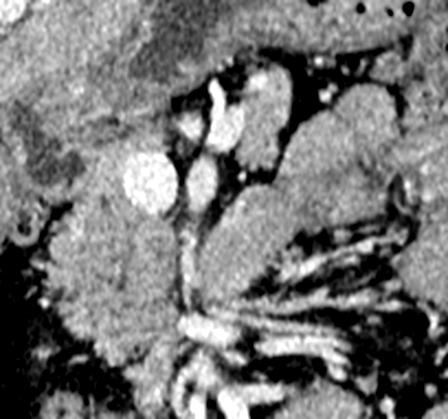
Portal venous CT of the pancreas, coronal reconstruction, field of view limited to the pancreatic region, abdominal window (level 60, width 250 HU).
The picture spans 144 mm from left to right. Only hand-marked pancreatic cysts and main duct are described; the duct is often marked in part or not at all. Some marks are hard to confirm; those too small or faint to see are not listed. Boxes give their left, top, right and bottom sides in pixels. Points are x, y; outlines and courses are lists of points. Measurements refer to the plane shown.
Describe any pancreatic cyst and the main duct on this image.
This plane does not pass through a cyst. The main duct crosses this plane, about 3 mm in diameter. Main duct at (105, 206).